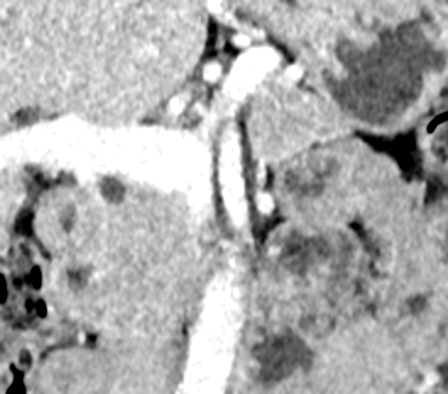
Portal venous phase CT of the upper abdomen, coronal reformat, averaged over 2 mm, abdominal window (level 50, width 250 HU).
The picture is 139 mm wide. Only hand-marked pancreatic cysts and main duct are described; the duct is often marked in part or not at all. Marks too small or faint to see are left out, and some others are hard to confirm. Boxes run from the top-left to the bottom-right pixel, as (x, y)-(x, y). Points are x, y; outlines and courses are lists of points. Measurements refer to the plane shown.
On this image: A cystic lesion is seen in the pancreas; it measures about 9 x 7 mm here. Its attenuation is about 15 HU; the surrounding tissue measures about 110 HU. Cyst: (66, 265)-(89, 293).
Summary: Cystic lesion in the pancreas.